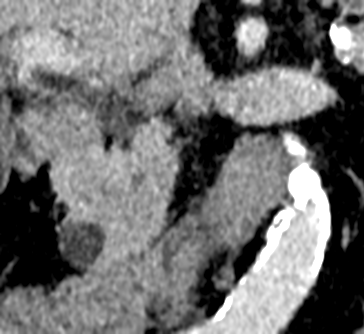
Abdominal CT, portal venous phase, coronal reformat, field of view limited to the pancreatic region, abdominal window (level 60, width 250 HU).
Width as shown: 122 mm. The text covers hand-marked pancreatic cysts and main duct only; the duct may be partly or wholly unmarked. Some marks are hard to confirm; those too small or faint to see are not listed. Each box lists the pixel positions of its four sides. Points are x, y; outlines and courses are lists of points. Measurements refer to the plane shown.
This plane shows a cystic lesion in the pancreas, about 1.7 x 1.6 cm. Its attenuation is about 10 HU. Cyst at left=58, top=222, right=105, bottom=268.